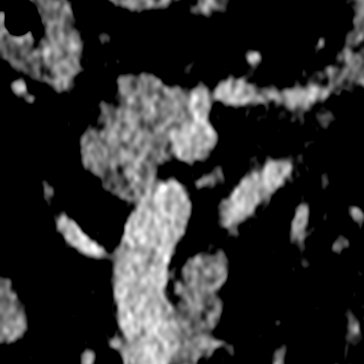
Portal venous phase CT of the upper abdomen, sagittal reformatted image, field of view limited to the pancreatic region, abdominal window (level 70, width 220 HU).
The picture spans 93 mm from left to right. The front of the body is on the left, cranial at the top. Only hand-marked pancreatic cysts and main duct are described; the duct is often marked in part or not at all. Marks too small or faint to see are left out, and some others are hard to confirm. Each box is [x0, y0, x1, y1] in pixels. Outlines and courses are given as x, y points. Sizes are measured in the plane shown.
This plane shows a cystic lesion in the pancreas, about 8 by 6 mm. Cyst at [104, 164, 129, 191].